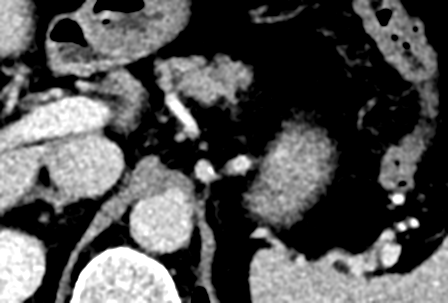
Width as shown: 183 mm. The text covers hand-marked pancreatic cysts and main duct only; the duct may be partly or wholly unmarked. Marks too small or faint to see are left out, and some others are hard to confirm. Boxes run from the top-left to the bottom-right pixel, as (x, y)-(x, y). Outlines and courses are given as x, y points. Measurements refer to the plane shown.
Abdominal CT after intravenous contrast, axial slice, 3 mm slab, field of view limited to the pancreatic region, soft-tissue window.
This slice does not pass through a cyst. The main duct crosses this plane, about 3 mm wide. Main duct: (220, 80).